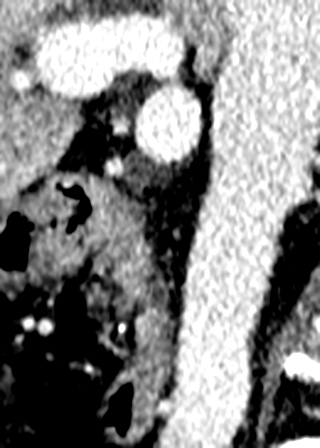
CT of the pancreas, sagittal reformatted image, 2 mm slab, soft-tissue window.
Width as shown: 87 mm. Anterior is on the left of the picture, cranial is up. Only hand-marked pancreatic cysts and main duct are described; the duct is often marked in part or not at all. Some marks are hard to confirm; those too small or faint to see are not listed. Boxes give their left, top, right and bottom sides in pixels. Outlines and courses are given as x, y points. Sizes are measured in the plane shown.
Description: This plane shows a cystic lesion in the pancreas, about 7 x 5 mm. Position of the cyst: left=145, top=274, right=163, bottom=298.
Impression: Pancreatic cystic lesion.